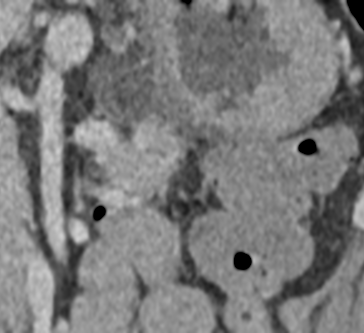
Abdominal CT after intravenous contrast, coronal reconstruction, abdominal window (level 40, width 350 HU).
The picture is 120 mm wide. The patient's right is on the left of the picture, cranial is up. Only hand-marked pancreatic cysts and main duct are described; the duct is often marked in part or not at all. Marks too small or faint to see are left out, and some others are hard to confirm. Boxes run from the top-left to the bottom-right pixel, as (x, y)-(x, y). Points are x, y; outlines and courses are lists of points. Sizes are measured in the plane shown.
A cyst is seen in the pancreas; it measures about 26 by 20 mm here. It measures about 5 HU. The main duct crosses this plane, about 2 mm wide. Outline of the cyst: (105, 54) (128, 55) (139, 61) (148, 71) (151, 83) (151, 93) (149, 98) (152, 105) (152, 111) (145, 118) (141, 120) (127, 121) (108, 113) (99, 105) (86, 86) (90, 65) (97, 57). Main duct: (162, 153).